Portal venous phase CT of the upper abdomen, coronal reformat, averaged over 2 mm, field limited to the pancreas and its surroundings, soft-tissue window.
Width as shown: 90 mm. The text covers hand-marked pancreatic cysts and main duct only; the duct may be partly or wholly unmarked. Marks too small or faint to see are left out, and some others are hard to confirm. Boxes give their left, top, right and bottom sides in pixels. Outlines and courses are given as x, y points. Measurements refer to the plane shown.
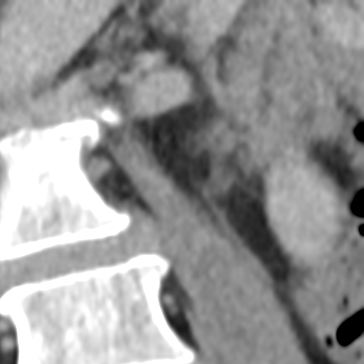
There is a pancreatic cystic lesion, measuring about 3 mm on this plane. Cyst: (246, 17).